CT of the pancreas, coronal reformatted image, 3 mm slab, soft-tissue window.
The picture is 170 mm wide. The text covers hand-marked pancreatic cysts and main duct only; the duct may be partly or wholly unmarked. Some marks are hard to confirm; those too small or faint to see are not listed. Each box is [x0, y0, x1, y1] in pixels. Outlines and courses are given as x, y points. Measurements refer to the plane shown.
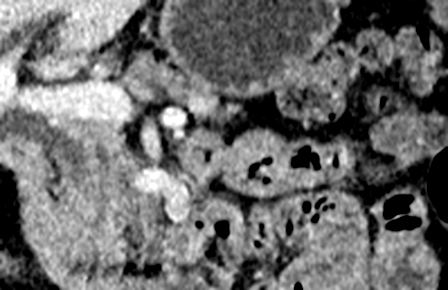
- Cysts: No pancreatic cyst is seen on this plane.
- Main duct: The main pancreatic duct meets this plane in two places, about 4 mm wide.
- Position: Position of the first duct segment: (100, 152). Second duct segment: (100, 217).
- Impression: Main duct up to about 4 mm wide where seen.